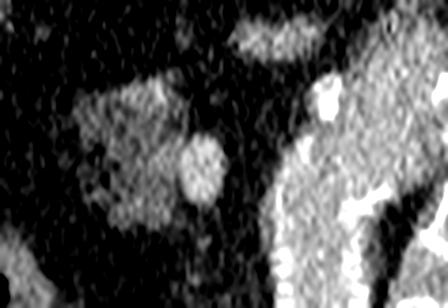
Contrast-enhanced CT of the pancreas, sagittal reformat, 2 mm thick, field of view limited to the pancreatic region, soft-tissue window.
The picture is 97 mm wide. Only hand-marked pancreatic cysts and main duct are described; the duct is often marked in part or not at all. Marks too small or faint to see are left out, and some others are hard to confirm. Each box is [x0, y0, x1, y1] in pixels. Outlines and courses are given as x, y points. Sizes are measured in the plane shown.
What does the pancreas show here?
This plane shows a cyst in the pancreas, about 19 x 10 mm. It measures about 10 HU. The edge of the cyst runs through 94,96 103,96 128,107 155,129 168,135 156,149 147,152 137,160 129,160 117,152 103,135 88,127 84,110 88,99.